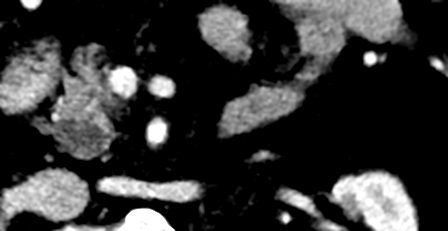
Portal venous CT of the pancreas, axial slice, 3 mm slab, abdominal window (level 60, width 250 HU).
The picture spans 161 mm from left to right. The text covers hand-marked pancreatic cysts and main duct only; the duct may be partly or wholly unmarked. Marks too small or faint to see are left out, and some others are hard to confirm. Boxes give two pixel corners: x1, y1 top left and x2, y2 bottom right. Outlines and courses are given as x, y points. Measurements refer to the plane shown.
{"cysts": "A cyst is seen in the pancreas; it measures about 18 x 10 mm here.", "measurements": "Its attenuation is about 15 HU.", "main duct": "The main duct crosses this plane, about 2 mm in diameter.", "position": "The edge of the cyst runs through 62,120 74,120 80,124 86,121 98,126 102,132 99,151 92,152 81,146 75,147 58,128 58,123. Main duct: (91, 93).", "impression": "Pancreatic cyst. Main pancreatic duct up to about 2 mm in this view."}